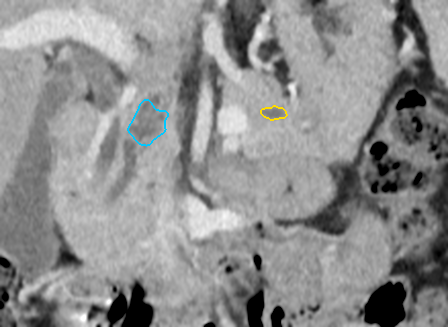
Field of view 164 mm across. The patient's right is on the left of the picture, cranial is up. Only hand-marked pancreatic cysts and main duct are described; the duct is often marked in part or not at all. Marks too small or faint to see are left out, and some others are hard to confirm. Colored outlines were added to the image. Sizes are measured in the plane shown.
Abdominal CT, portal venous phase, coronal reformatted image, averaged over 2 mm, soft-tissue window.
On this image: The blue outline marks a pancreatic cyst. The structure outlined in yellow is the main pancreatic duct. This plane shows a cystic lesion in the pancreas, about 16 x 13 mm. Its attenuation is about 50 HU. The main pancreatic duct is cut across, about 4 mm in caliber.
Conclusion: Pancreatic cystic lesion. Main duct up to about 4 mm wide where seen.